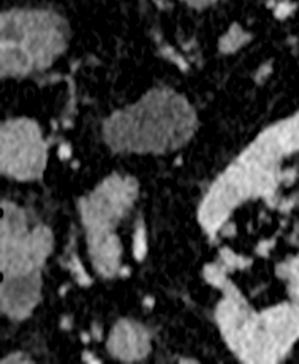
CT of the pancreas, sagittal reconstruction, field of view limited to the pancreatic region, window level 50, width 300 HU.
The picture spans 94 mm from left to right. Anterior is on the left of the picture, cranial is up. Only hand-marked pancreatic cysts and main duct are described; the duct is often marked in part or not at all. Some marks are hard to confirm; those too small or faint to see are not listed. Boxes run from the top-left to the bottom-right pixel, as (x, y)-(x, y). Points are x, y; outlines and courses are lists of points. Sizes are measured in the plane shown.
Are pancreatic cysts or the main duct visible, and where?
A cyst is seen in the pancreas; it measures about 31 x 19 mm here. Its attenuation is about 0 HU. The edge of the cyst runs through (154, 94) (181, 96) (180, 104) (182, 109) (197, 126) (193, 137) (183, 148) (164, 154) (153, 154) (150, 152) (142, 154) (134, 152) (118, 153) (114, 151) (103, 139) (101, 129) (102, 124) (111, 118) (137, 110) (144, 103) (144, 96).